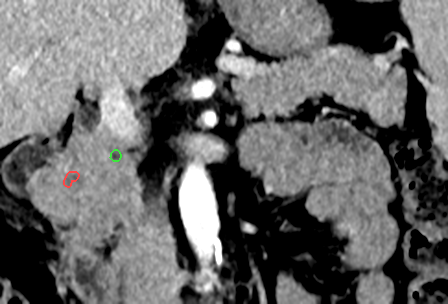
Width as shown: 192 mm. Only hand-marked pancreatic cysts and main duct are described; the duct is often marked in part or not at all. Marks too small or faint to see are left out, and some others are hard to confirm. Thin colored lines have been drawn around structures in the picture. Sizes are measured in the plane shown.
CT of the pancreas, coronal reformatted image, 2 mm slab, window level 70, width 220 HU.
The red outline marks a pancreatic cyst. The structure outlined in green is the main pancreatic duct. There is a pancreatic cyst, measuring about 7 by 4 mm on this plane. The main duct crosses this plane, about 3 mm in diameter.